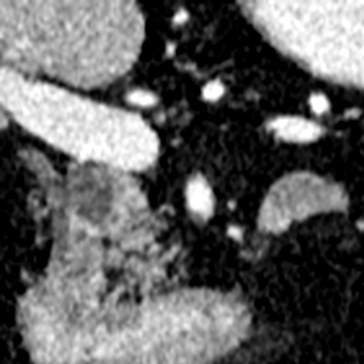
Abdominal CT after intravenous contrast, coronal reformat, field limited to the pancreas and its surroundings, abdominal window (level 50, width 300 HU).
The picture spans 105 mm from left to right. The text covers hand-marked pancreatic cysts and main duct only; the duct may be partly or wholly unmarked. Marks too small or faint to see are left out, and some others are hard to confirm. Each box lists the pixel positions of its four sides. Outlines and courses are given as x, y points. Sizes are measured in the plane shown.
On this image: This plane shows a cystic lesion in the pancreas, about 17 x 13 mm. Its attenuation is about 10 HU. Cyst: left=72, top=170, right=113, bottom=225.
Summary: Cystic lesion in the pancreas.